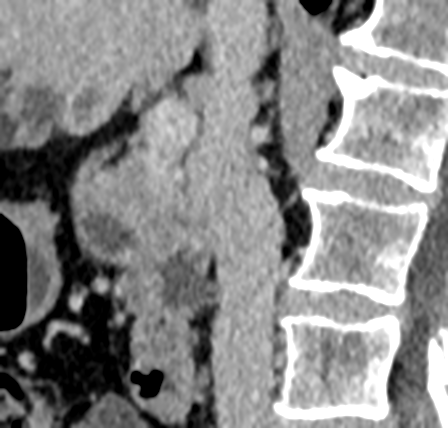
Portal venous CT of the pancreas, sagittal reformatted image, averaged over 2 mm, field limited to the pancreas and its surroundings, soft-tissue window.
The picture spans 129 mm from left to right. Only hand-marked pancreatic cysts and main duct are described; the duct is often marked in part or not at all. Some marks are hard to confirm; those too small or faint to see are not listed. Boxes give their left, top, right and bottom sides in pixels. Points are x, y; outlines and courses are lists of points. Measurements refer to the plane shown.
This plane shows two cysts in the pancreas. They are listed from left to right on the picture. The first measures about 1.5 x 1.0 cm. The second measures about 1.9 x 1.7 cm. The attenuation of the first is about 10 HU. The attenuation of the second is about 15 HU. First cyst: left=79, top=211, right=130, bottom=253. Position of the second cyst: left=155, top=248, right=214, bottom=309.